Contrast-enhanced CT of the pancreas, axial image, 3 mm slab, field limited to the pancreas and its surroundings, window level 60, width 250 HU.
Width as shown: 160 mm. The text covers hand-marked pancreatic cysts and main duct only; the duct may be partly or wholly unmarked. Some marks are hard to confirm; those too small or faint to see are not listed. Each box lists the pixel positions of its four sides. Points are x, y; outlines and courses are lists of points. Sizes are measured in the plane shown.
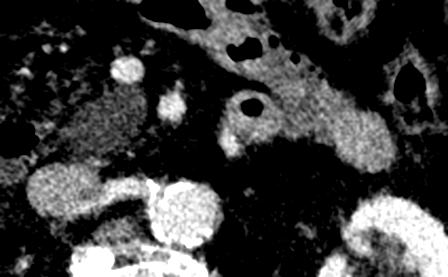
On this image: A cystic lesion is seen in the pancreas; it measures about 3.1 x 2.0 cm here. Its attenuation is about 0 HU. Cyst: left=69, top=86, right=145, bottom=154.
Summary: Pancreatic cystic lesion, up to 31 mm.